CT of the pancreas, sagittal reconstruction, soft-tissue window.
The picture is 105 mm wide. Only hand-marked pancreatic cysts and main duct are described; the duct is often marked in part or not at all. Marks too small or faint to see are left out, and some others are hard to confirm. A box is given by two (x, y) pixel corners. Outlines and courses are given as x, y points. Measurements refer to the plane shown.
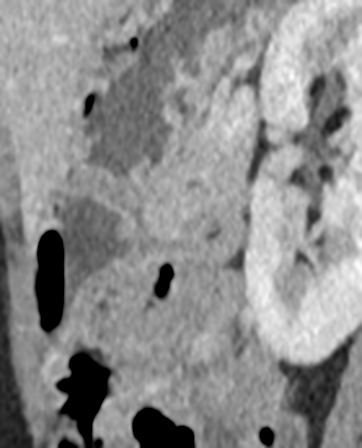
Description: This plane does not pass through a cyst. The main pancreatic duct is cut across, about 3 mm in caliber. Main duct: (193, 184).
Summary: Main duct up to about 3 mm wide where seen.